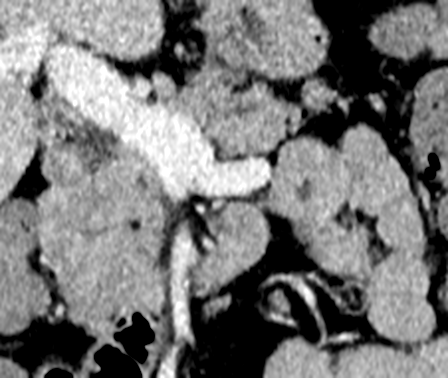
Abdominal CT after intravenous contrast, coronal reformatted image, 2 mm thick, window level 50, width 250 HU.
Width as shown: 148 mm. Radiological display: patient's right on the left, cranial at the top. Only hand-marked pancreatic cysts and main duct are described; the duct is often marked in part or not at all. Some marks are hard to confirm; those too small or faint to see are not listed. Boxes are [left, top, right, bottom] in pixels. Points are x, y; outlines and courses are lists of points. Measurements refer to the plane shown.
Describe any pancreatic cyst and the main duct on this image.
This plane does not pass through a cyst. The main pancreatic duct meets this plane in two places, about 3 mm in diameter. Position of the first duct segment: (140, 181). Second duct segment: (239, 110).